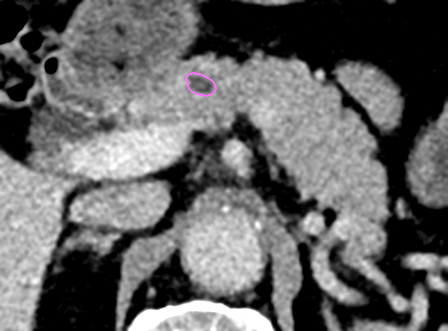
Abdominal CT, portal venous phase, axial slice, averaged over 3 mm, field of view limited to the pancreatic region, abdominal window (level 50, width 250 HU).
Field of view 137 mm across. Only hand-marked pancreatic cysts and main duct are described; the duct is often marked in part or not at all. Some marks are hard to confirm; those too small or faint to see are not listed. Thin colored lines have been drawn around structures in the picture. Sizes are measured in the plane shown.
On this image: The structure outlined in pink is the main pancreatic duct. No pancreatic cyst is seen on this slice. The main duct crosses this plane, about 5 mm wide.
Summary: Main duct up to about 5 mm wide where seen.